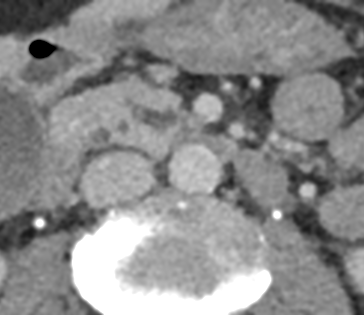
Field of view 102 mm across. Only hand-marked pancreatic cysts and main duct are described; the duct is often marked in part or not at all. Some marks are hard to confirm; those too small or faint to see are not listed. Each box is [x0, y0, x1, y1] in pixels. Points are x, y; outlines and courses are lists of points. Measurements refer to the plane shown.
Portal venous CT of the pancreas, axial image, averaged over 3 mm, field of view limited to the pancreatic region, abdominal window (level 40, width 350 HU).
- Cysts: A cyst is seen in the pancreas; it measures about 13 by 6 mm here.
- Measurements: It lies about 3 mm from the main duct.
- Main duct: The main duct crosses this plane, about 3 mm in diameter.
- Position: Outline of the cyst: 134,105 149,107 160,112 171,110 176,114 176,120 163,129 153,128 134,116. Main duct: (122, 127).
- Impression: Cyst in the pancreas. Main duct up to about 3 mm wide where seen.